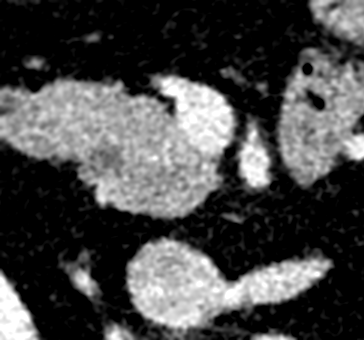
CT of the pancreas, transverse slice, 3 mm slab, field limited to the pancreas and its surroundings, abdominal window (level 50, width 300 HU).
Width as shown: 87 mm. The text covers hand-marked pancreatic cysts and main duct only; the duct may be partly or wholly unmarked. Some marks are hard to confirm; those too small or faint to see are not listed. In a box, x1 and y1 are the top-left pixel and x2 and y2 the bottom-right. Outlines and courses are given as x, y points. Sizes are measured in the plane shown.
There is a pancreatic cyst, measuring about 7 x 5 mm on this slice. Cyst at x1=89 y1=150 x2=117 y2=169.